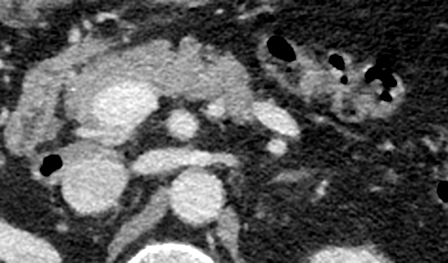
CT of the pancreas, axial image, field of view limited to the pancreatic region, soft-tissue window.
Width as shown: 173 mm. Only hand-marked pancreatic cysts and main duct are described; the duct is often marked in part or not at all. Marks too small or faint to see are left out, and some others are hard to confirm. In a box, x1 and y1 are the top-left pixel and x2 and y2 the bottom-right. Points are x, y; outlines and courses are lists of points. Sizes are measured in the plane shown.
Findings: No pancreatic cyst is seen on this slice. A 12 mm stretch of the main pancreatic duct lies in the plane, about 2 mm wide. The main duct runs through 144,65 167,64.
Conclusion: Main duct up to about 2 mm wide where seen.